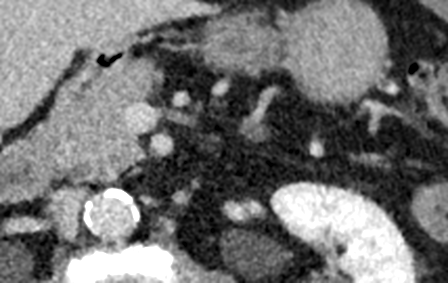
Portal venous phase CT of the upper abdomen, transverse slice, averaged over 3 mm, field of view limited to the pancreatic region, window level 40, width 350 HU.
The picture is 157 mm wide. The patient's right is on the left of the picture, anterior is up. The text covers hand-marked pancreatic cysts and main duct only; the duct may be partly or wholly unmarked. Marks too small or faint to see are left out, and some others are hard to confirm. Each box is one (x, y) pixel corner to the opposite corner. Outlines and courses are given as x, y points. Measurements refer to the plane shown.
- Main duct: The main duct crosses this plane, about 4 mm in diameter.
- Position: Main duct: (113, 158).
- Impression: Main duct up to about 4 mm wide where seen.